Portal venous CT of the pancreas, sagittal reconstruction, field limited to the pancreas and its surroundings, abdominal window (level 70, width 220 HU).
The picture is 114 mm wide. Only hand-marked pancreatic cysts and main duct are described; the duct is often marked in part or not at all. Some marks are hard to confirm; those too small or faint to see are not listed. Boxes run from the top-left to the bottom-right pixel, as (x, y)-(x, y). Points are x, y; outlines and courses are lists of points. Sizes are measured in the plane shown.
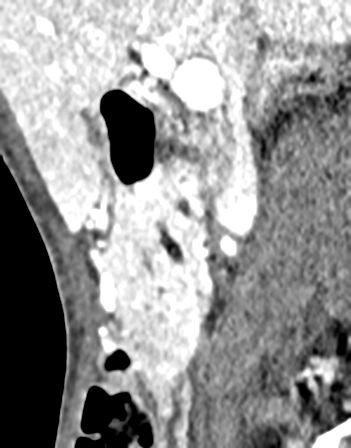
The main pancreatic duct runs in this plane for about 13 mm, about 4 mm in caliber. Course of the main duct: (163, 234) (177, 258).